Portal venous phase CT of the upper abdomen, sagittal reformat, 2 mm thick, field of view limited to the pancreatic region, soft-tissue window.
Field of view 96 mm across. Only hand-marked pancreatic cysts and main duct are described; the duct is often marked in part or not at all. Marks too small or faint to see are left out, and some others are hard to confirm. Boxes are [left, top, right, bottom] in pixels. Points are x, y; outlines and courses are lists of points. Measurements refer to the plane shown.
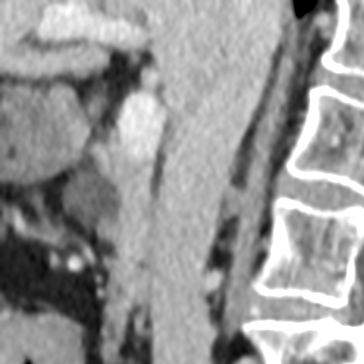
On this image: This plane shows a cyst in the pancreas, about 1.8 x 1.5 cm. Its attenuation is about 15 HU. Cyst at [63, 163, 119, 228].
Summary: Cyst in the pancreas.